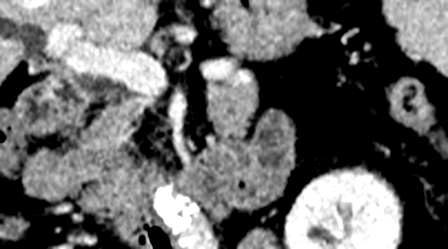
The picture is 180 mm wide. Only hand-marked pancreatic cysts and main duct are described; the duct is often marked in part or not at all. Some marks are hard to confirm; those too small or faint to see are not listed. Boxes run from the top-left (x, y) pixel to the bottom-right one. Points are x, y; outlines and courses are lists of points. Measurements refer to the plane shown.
Abdominal CT after intravenous contrast, coronal reformat, 3 mm thick, field of view limited to the pancreatic region, soft-tissue window.
On this image: No pancreatic cyst is seen on this plane. The main pancreatic duct is cut across, about 3 mm in caliber. Main duct: (230, 111).
Conclusion: Main pancreatic duct up to about 3 mm in this view.